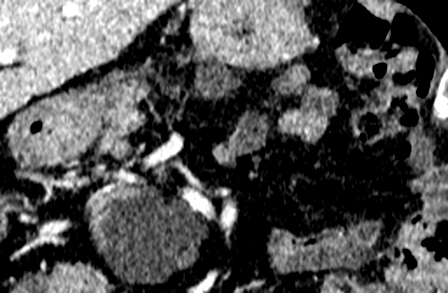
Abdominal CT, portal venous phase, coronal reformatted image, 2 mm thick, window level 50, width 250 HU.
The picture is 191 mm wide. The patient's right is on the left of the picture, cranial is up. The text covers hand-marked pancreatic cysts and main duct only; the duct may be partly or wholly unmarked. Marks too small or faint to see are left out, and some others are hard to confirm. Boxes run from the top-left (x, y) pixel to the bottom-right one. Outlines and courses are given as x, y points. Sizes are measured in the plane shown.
On this image: There is a pancreatic cystic lesion, measuring about 4.8 x 3.7 cm on this plane. It measures about 5 HU. The edge of the cyst runs through 149,189 160,193 167,202 187,202 205,219 208,231 200,242 185,248 173,267 167,269 163,276 141,284 129,284 118,278 105,265 100,251 106,242 102,238 103,233 99,225 111,209 112,202 126,201 144,194.
Impression: 48 mm cystic lesion in the pancreas.